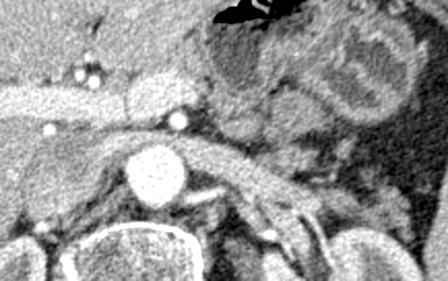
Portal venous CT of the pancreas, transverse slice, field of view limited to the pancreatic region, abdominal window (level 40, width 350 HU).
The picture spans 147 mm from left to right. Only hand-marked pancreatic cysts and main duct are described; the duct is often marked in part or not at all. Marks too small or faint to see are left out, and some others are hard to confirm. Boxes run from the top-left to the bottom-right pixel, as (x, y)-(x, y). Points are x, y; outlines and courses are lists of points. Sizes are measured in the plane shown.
This slice does not pass through a cyst. The main pancreatic duct is cut across, about 4 mm in caliber. Position of the main duct: (131, 75).